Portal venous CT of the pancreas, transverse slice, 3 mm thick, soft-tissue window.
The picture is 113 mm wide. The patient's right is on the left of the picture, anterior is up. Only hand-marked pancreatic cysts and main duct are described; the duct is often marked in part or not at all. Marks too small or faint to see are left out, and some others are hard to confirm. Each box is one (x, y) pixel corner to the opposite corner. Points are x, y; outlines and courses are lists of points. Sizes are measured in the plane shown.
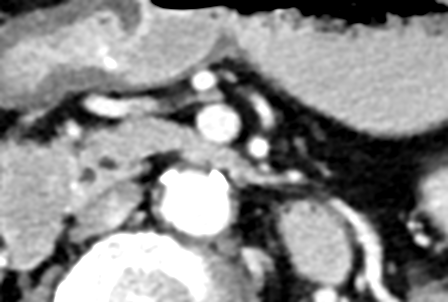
This slice does not pass through a cyst. The main pancreatic duct is cut across, about 4 mm in diameter. Position of the main duct: (105, 163).